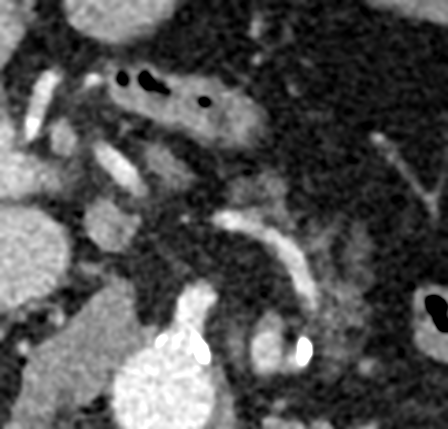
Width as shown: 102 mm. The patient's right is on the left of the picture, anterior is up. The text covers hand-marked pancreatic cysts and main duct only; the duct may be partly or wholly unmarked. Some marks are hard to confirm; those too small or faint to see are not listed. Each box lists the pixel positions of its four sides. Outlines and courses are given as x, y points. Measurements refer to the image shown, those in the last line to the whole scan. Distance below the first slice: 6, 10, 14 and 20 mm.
Portal venous phase CT of the upper abdomen, series of 5 axial images, cranial to caudal, soft-tissue window.
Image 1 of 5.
This slice shows a cyst in the pancreas, about 8 x 4 mm. Cyst at left=155, top=159, right=181, bottom=185.
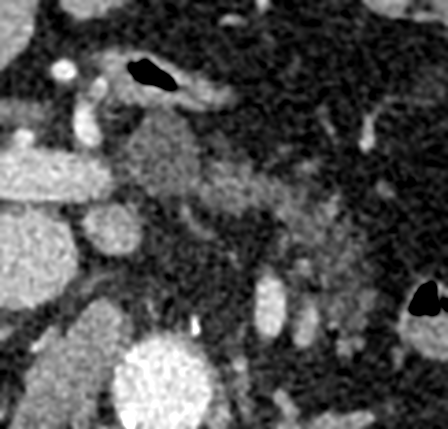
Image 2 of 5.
A cyst is seen in the pancreas; it measures about 2.0 x 1.5 cm here. Position of the cyst: left=131, top=113, right=198, bottom=197.
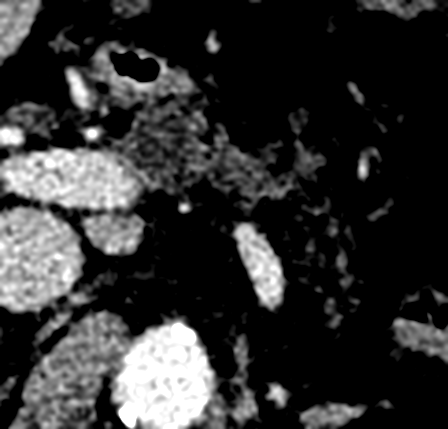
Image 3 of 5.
This slice shows a cyst in the pancreas, about 18 x 15 mm. It measures about 0 HU. Cyst at left=129, top=112, right=190, bottom=188.
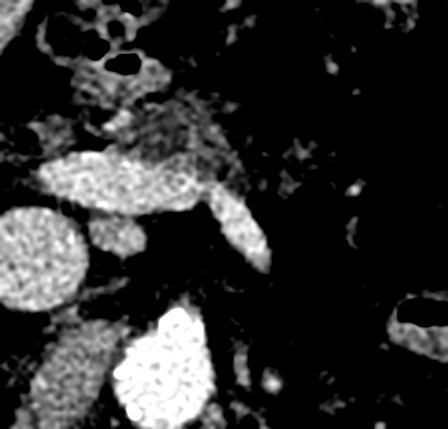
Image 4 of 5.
Pancreatic cyst, about 14 by 13 mm in this plane. Position of the cyst: left=130, top=109, right=188, bottom=163.
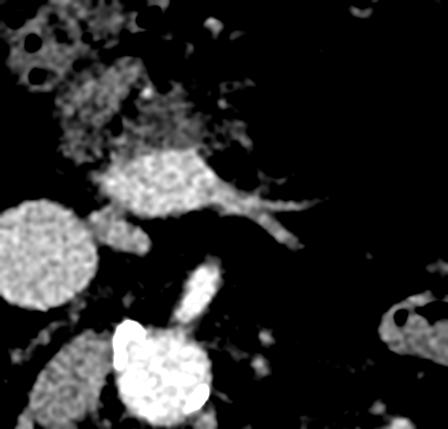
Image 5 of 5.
This slice shows a cyst in the pancreas, about 10 by 8 mm. Position of the cyst: left=139, top=107, right=176, bottom=145.
Impression: One cyst in the pancreas, 29 mm.